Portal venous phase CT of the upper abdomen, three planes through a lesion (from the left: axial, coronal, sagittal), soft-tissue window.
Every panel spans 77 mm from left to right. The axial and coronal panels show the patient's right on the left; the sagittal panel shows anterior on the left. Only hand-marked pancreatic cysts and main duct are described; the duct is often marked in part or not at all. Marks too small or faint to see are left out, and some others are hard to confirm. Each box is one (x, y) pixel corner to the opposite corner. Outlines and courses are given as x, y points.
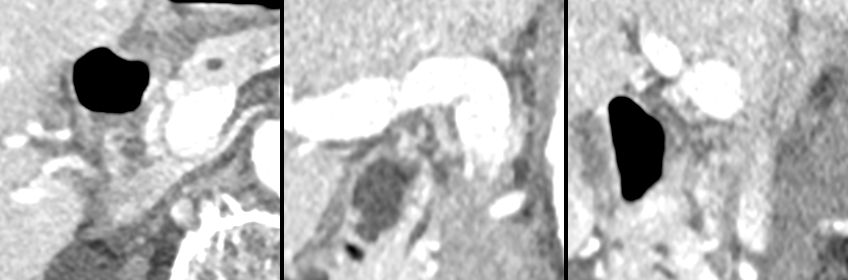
{"lesion": "All three panels show a cyst in the pancreas. Here it spans about 6 mm from side to side, 6 mm from front to back and 6 mm from top to bottom.", "main duct": "The main duct can be seen on the axial and sagittal panels, 2 to 4 mm in caliber.", "position": "Position of the cyst on the axial panel: (121, 138) to (143, 157). Cyst on the coronal panel: (416, 136) to (436, 157). Position of the cyst on the sagittal panel: (692, 139) to (712, 160).", "impression": "Pancreatic cyst, up to 6 mm."}